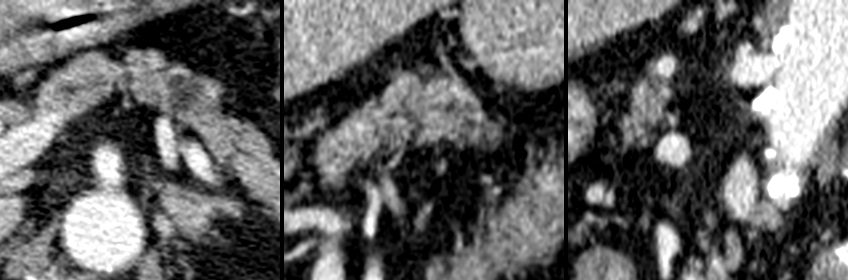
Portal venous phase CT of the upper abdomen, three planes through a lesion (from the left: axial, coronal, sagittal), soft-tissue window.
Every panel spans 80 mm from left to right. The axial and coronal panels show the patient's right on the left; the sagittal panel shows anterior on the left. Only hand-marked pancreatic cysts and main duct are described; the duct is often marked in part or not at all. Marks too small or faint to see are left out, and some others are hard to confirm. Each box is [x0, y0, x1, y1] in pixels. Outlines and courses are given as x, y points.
The three planes cross in a pancreatic cystic lesion. Dimensions on these planes: 3 (transverse) x 3 (AP) x 3 (craniocaudal) mm. The panels also cut one other cystic lesion. The main pancreatic duct is visible on the axial and coronal panels, about 3 mm in caliber. Cyst on the axial panel: (127, 77). Cyst on the coronal panel at (418, 125). Cyst on the sagittal panel at (645, 125).